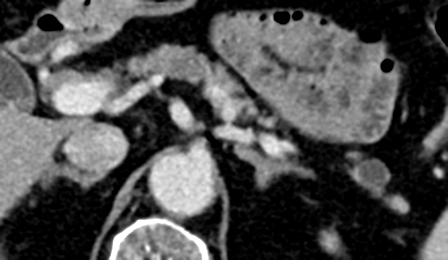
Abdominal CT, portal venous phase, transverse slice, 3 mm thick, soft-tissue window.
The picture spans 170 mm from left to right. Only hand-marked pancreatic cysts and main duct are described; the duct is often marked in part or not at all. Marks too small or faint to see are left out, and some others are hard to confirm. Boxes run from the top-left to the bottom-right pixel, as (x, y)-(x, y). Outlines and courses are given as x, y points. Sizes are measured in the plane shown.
There is a pancreatic cystic lesion, measuring about 12 x 11 mm on this slice. Its attenuation is about 5 HU. The edge of the cyst runs through (371, 158) (379, 159) (386, 167) (386, 182) (382, 187) (369, 187) (364, 185) (359, 175) (360, 165).